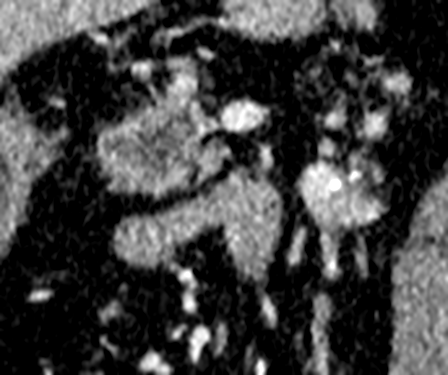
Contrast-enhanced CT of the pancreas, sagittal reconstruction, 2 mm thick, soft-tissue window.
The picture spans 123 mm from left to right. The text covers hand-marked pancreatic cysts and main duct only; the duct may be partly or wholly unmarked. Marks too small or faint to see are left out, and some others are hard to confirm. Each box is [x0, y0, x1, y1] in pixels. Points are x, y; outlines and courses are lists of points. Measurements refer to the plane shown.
This plane shows a cyst in the pancreas, about 20 by 14 mm. The edge of the cyst runs through 175,114 183,119 183,123 174,129 180,140 178,150 172,150 167,157 167,162 171,165 169,173 163,174 156,168 147,167 140,163 136,157 119,151 127,146 145,127 162,123.